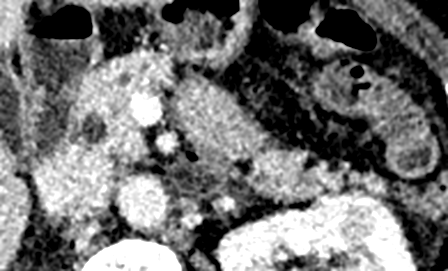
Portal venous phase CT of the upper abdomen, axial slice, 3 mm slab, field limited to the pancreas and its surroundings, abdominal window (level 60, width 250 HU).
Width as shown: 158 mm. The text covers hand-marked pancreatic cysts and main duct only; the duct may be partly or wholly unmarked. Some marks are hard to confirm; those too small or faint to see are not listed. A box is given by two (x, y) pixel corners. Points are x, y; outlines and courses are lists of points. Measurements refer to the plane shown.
On this image: No pancreatic cyst is seen on this slice. The main pancreatic duct is cut across, about 3 mm in diameter. Main duct at (125, 78).
IMPRESSION: Main duct up to about 3 mm wide where seen.